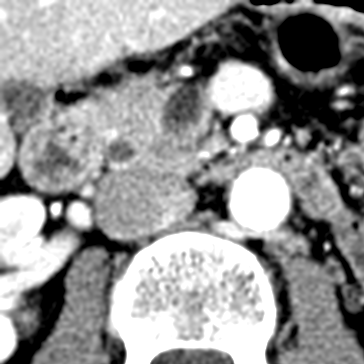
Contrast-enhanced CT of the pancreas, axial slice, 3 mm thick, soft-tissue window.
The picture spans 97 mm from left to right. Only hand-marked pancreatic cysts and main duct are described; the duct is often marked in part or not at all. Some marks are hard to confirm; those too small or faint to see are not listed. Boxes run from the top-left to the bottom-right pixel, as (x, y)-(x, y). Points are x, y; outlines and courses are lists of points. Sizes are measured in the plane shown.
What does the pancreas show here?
There is a pancreatic cyst, measuring about 1.5 x 1.0 cm on this slice. Its attenuation is about 0 HU; the surrounding tissue measures about 95 HU. Cyst at (163, 83)-(201, 133).